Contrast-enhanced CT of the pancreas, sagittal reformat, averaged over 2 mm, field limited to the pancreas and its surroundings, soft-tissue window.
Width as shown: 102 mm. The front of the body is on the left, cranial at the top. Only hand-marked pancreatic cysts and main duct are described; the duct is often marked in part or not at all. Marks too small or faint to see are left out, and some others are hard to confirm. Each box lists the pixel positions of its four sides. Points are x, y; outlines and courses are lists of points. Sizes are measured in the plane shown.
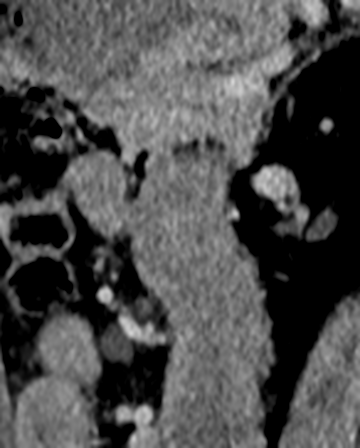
On this image: This plane does not pass through a cyst. The main pancreatic duct meets this plane in two places, about 2 mm in caliber. First duct segment: (197, 107). Second duct segment at (213, 106).
IMPRESSION: Main duct up to about 2 mm wide where seen.